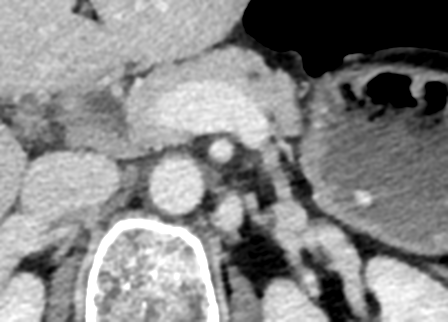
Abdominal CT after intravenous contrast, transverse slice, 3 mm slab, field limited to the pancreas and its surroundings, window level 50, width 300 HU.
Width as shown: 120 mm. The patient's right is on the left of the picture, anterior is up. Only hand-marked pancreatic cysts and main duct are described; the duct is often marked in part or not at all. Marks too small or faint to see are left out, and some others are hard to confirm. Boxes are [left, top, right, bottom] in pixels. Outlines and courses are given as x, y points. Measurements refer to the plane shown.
On this image: No pancreatic cyst is seen on this slice. The main pancreatic duct is cut across, about 3 mm in diameter. Main duct at (253, 75).
Summary: Main pancreatic duct up to about 3 mm in this view.